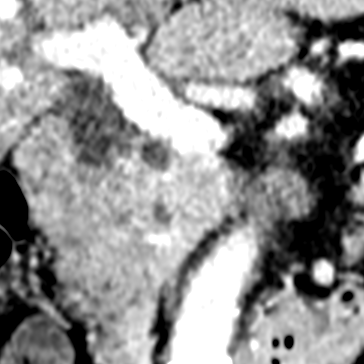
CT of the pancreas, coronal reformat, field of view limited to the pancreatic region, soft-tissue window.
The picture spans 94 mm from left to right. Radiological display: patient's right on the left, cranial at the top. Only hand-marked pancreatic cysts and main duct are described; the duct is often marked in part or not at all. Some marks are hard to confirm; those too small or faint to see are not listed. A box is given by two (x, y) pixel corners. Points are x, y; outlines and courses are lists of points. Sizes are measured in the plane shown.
There is a pancreatic cyst, measuring about 8 by 7 mm on this plane. Its attenuation is about 25 HU. Position of the cyst: (143, 138)-(166, 166).